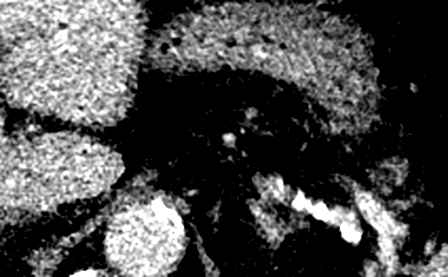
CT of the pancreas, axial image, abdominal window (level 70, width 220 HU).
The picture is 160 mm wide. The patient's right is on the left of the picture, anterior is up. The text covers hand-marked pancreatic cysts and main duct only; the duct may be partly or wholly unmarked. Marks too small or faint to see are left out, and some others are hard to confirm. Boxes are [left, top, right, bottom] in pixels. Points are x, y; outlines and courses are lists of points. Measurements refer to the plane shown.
FINDINGS: Pancreatic cyst, about 7 by 6 mm in this plane. Its attenuation is about 5 HU. Position of the cyst: [378, 168, 396, 184].
Summary: Pancreatic cyst, up to 7 mm.